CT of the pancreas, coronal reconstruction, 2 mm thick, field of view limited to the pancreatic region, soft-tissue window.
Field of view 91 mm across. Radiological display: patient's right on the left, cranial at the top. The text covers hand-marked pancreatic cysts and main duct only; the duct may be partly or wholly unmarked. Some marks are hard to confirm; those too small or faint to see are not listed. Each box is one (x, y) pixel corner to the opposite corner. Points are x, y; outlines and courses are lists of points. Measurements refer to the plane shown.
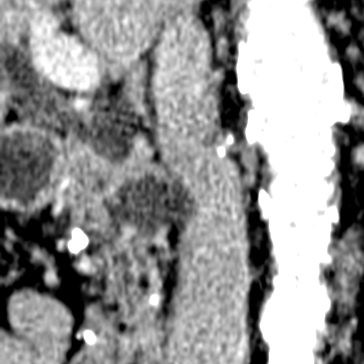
Description: This plane shows a cyst in the pancreas, about 1.9 x 1.5 cm. It measures about 10 HU. The distance from it to the main pancreatic duct is about 3 mm. The main pancreatic duct is cut across, about 3 mm wide. Outline of the cyst: 148,176 179,181 192,199 190,208 180,218 149,236 141,234 133,224 124,218 119,205 118,194 125,181. Main duct: (100, 183).
Impression: Pancreatic cyst. Main duct up to about 3 mm wide where seen.